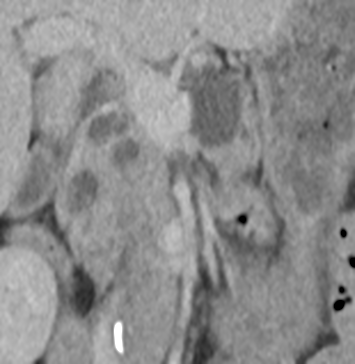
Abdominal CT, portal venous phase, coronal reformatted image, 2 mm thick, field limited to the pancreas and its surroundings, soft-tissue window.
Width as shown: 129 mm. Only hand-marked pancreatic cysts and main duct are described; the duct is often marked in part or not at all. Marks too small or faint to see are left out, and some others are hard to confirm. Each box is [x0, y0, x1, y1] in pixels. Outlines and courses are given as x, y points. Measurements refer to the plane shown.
Description: A single pancreatic lesion appears as four separate cystic areas that join on other planes. They are listed from left to right on the picture. The first is about 10 x 9 mm. The second measures about 14 x 7 mm. The third measures about 11 x 8 mm. The fourth measures about 30 x 21 mm. Outline of the first part: 80,171 91,172 97,180 98,184 93,194 78,195 73,191 72,182 76,174. The edge of the second part runs through 101,118 119,119 124,121 124,125 118,132 108,134 104,137 91,137 89,134 89,128 97,119. Outline of the third part: 127,141 132,142 135,145 137,151 134,156 130,158 122,167 119,167 112,161 113,152 118,144 122,144. Outline of the fourth part: 221,66 227,68 231,73 231,79 239,84 241,103 239,111 240,119 237,133 229,143 215,147 201,146 198,139 192,133 191,129 192,103 191,94 186,86 186,76 191,72 200,71 203,69 214,69.
Impression: Cystic lesion in the pancreas.